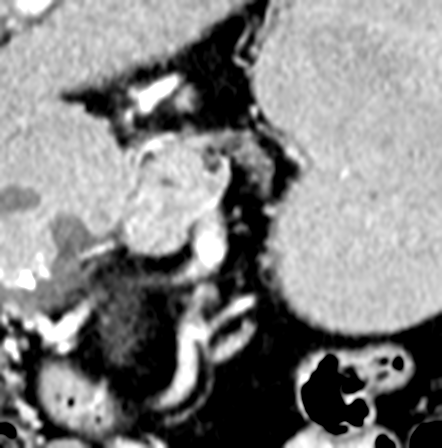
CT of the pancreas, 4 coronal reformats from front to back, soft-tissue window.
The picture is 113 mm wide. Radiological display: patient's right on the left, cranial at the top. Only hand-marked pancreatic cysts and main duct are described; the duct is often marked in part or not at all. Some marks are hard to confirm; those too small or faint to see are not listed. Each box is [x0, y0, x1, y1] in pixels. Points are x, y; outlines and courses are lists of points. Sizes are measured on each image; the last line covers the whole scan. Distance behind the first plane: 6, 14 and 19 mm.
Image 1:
This plane does not pass through a cyst. The main pancreatic duct is cut across, about 2 mm in caliber. Main duct at (167, 182).
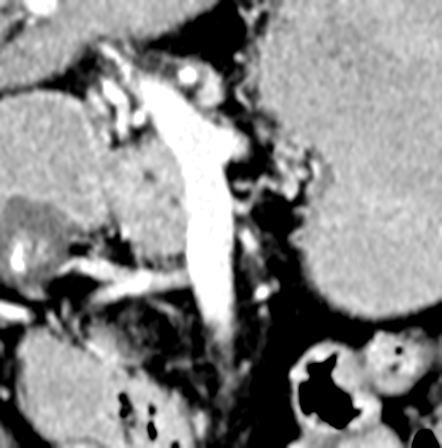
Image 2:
No pancreatic cyst is seen on this plane. The main pancreatic duct is cut across, about 3 mm in diameter. Position of the main duct: (147, 175).
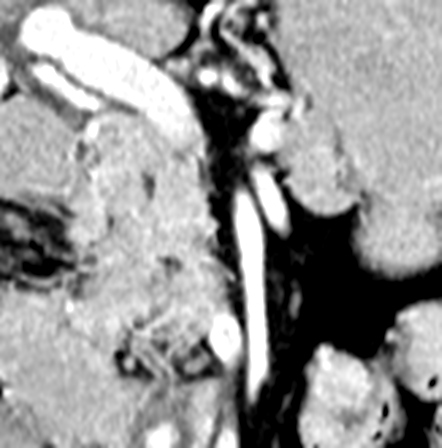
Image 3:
A cystic lesion is seen in the pancreas; it measures about 6 mm here. The main pancreatic duct is cut across, about 3 mm in caliber. Cyst: [159, 253, 182, 276]. Main duct at (149, 184).
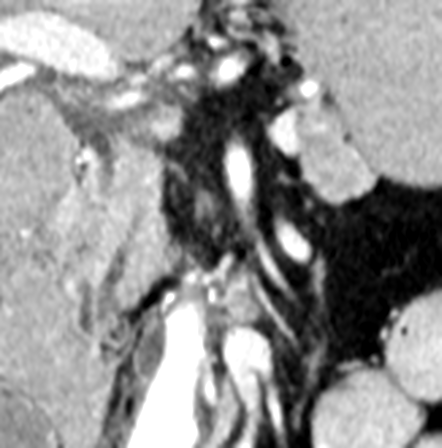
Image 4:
No pancreatic cyst is seen on this plane. The main duct can be followed for about 20 mm on this plane, about 4 mm wide. The main duct runs through 102,314 110,282 121,253.
Conclusion: The largest cystic lesion measures up to 8 mm. Main pancreatic duct up to about 4 mm.